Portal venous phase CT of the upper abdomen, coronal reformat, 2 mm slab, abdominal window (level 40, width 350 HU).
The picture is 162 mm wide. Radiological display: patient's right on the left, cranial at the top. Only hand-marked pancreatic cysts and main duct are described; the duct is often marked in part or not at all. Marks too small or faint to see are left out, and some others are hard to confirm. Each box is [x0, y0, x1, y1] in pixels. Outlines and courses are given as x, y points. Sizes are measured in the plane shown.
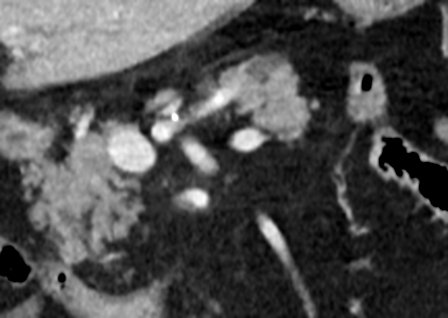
FINDINGS: A cystic lesion is seen in the pancreas; it measures about 1.6 x 1.0 cm here. It measures about 15 HU. The edge of the cyst runs through 266,53 272,53 276,56 283,56 287,59 287,63 279,67 269,68 267,70 267,80 263,83 246,73 246,67 243,62 258,58.
IMPRESSION: Cystic lesion in the pancreas.